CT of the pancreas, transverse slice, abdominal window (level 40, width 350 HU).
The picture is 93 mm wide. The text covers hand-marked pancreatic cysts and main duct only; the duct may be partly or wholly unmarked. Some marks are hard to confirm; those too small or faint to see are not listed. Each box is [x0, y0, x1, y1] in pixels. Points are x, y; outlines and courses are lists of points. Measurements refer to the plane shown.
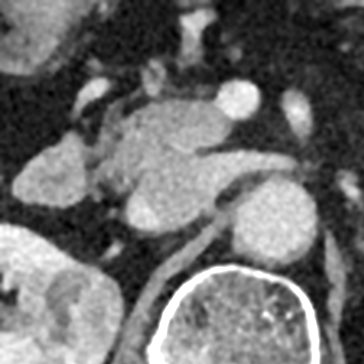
Findings: This slice shows a cystic lesion in the pancreas, about 5 mm. Cyst: (202, 91).
IMPRESSION: Cystic lesion in the pancreas.